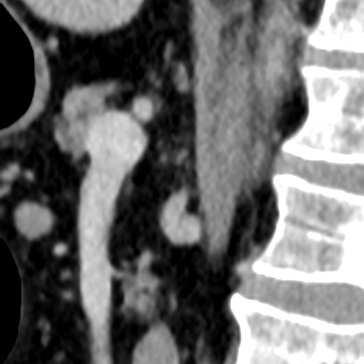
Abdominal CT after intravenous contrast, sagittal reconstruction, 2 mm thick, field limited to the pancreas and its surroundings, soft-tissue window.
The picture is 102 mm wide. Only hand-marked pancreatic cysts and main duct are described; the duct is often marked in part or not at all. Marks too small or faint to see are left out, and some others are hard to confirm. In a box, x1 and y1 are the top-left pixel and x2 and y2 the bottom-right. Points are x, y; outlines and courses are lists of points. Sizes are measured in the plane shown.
Pancreatic cyst, about 7 x 4 mm in this plane. The main duct crosses this plane, about 2 mm wide. Position of the cyst: x1=55 y1=116 x2=71 y2=139. Main duct at (80, 115).